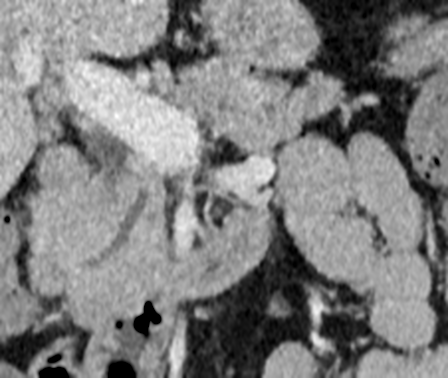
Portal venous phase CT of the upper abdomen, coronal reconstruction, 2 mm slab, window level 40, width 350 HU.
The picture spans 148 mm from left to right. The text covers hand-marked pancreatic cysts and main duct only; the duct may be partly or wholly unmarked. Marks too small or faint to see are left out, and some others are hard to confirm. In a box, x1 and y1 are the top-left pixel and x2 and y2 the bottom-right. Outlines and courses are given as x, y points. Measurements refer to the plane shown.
Description: This plane does not pass through a cyst. The main pancreatic duct can be followed for about 30 mm in one stretch, and one shorter segment is also cut; it is about 4 mm wide. Course of the first duct segment: 91,262 112,247 131,216 142,195. Second duct segment: (269, 108).
IMPRESSION: Main pancreatic duct up to about 4 mm in this view.